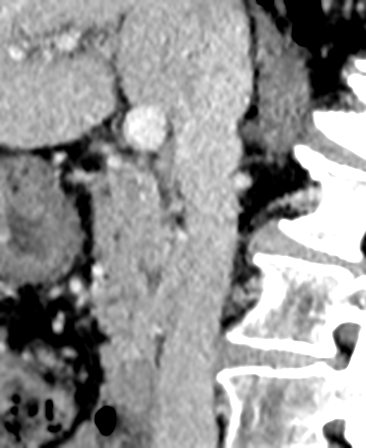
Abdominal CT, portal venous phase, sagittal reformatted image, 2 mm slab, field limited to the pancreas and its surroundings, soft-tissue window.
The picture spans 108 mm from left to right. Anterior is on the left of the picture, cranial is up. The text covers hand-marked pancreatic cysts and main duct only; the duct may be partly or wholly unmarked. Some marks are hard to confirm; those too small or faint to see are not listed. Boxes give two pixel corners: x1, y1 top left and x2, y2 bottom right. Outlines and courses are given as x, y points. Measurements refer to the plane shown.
FINDINGS: This plane does not pass through a cyst. The main duct crosses this plane, about 4 mm in caliber. Main duct: (154, 277).
Conclusion: Main pancreatic duct up to about 4 mm in this view.